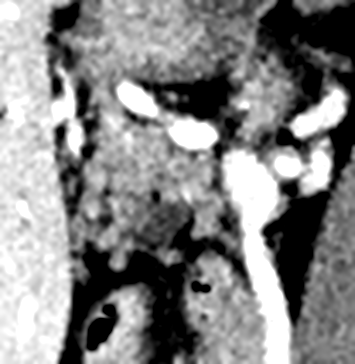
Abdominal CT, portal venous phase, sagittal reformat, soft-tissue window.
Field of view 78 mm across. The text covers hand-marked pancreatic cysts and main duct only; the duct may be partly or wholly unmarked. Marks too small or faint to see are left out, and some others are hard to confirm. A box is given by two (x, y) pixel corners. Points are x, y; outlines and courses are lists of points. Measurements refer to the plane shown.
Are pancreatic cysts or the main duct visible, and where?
Pancreatic cystic lesion, about 13 x 8 mm in this plane. Its attenuation is about 15 HU. The main pancreatic duct is cut across, about 2 mm wide. The edge of the cyst runs through (152, 192) (158, 193) (162, 203) (172, 205) (177, 209) (180, 225) (173, 237) (165, 243) (137, 248) (129, 234) (138, 230) (148, 220) (151, 212) (150, 195). Position of the main duct: (110, 170).